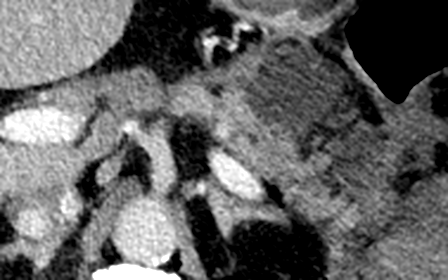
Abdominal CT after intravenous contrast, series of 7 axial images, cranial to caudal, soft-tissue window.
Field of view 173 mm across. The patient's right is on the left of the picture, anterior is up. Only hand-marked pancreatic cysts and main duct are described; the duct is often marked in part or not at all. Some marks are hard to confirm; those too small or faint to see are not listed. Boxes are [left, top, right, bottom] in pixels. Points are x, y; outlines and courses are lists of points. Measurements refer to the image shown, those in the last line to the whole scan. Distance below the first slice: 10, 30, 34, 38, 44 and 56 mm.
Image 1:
The main pancreatic duct is cut across, about 4 mm wide. Position of the main duct: (253, 139).
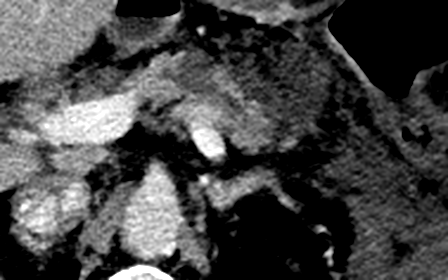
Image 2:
Pancreatic cystic lesion, about 20 by 18 mm in this plane. It measures about 30 HU. It comes within 1 mm of the main duct here. The main duct is cut in three separate segments on this slice, 3 to 6 mm in diameter. Position of the cyst: [172, 47, 215, 94]. First duct segment at (165, 73). Second duct segment: (228, 98). Third duct segment: (343, 167).
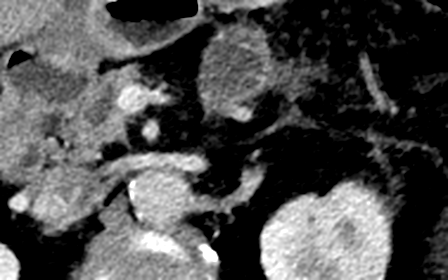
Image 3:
This slice does not pass through a cyst. The main duct crosses this plane, about 8 mm in caliber. Position of the main duct: (96, 115).
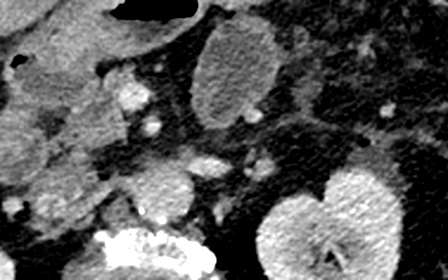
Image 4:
No pancreatic cyst is seen on this slice. The main pancreatic duct is cut across, about 8 mm wide. Main duct: (95, 111).
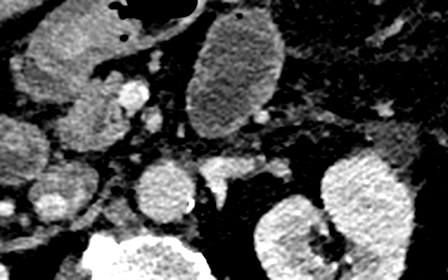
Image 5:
This slice does not pass through a cyst. The main duct is cut in two separate segments on this slice, 3 to 8 mm in caliber. First duct segment at (106, 100). Second duct segment: (99, 125).
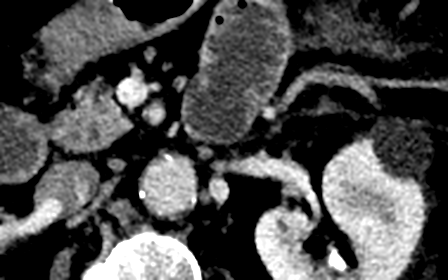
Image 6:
No pancreatic cyst is seen on this slice. The main pancreatic duct is cut across, about 4 mm in caliber. Position of the main duct: (95, 134).
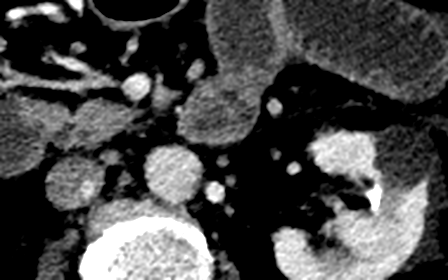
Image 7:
This slice does not pass through a cyst. The main duct crosses this plane, about 4 mm in caliber. Main duct: (85, 133).
IMPRESSION: One cystic lesion in the pancreas, 25 mm. Main pancreatic duct up to about 8 mm.